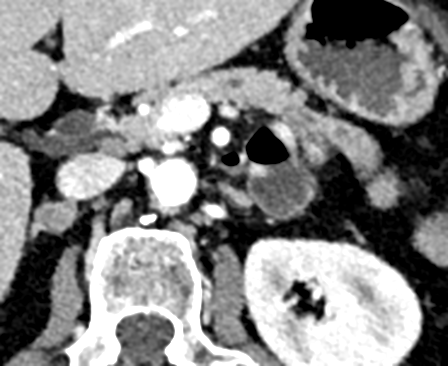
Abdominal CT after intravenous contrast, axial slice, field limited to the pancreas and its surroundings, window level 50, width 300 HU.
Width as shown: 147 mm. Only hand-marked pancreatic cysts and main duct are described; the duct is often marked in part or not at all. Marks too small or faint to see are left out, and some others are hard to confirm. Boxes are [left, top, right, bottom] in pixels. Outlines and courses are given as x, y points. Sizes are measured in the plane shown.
Findings: The main pancreatic duct is cut across, about 2 mm in diameter. Position of the main duct: (234, 83).
Summary: Main pancreatic duct up to about 2 mm in this view.